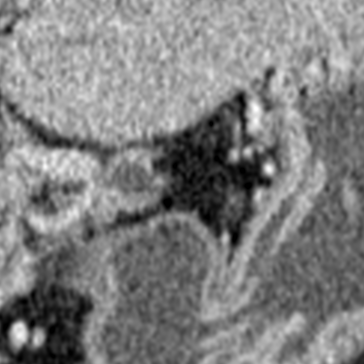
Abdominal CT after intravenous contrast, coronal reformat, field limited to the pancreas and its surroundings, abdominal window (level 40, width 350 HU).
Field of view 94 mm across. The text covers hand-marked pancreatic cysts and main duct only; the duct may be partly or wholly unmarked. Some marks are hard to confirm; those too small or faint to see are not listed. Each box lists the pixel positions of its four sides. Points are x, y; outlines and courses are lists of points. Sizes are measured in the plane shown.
On this image: A cyst is seen in the pancreas; it measures about 1.2 x 1.0 cm here. Its attenuation is about 10 HU; the surrounding tissue measures about 60 HU. Outline of the cyst: (126, 160) (138, 162) (152, 175) (152, 182) (147, 190) (128, 196) (116, 191) (107, 181) (106, 176) (112, 166).
Impression: Cyst in the pancreas.